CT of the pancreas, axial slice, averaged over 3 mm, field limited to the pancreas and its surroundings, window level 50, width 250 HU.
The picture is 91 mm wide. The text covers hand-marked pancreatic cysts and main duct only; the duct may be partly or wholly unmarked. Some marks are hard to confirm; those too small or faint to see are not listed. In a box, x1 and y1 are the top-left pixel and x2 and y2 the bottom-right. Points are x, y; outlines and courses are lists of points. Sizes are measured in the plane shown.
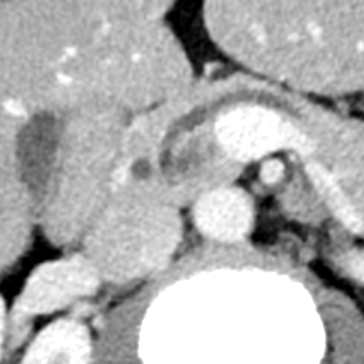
On this image: There is a pancreatic cystic lesion, measuring about 12 by 8 mm on this slice. Its attenuation is about 65 HU; the surrounding tissue measures about 105 HU. A 40 mm stretch of the main pancreatic duct lies in the plane, 3 to 5 mm in caliber. Position of the cyst: x1=175 y1=135 x2=215 y2=176. Course of the main duct: 169,140 194,117 223,100 270,99 299,114.
IMPRESSION: Cystic lesion in the pancreas. Main duct up to about 5 mm wide where seen.